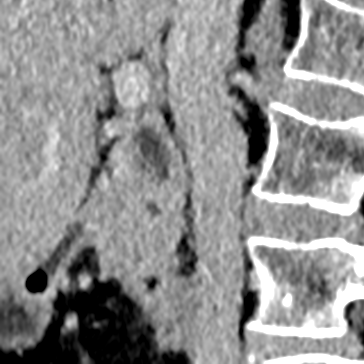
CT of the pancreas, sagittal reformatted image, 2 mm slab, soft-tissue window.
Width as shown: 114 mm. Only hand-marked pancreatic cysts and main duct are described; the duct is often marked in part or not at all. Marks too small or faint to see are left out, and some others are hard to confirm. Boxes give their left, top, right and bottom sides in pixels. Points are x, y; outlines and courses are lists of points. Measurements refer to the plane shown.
FINDINGS: There is a pancreatic cystic lesion, measuring about 5 mm on this plane. The main duct crosses this plane, about 3 mm wide. Position of the cyst: (151, 282). Position of the main duct: (151, 206).
Impression: Cystic lesion in the pancreas. Main duct up to about 3 mm wide where seen.